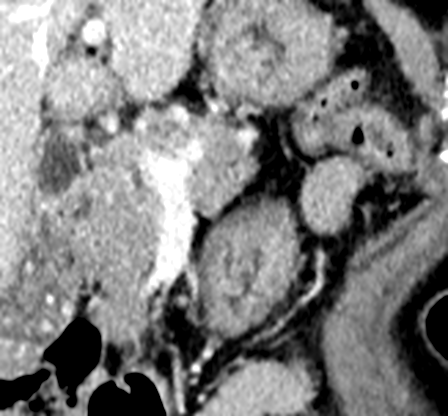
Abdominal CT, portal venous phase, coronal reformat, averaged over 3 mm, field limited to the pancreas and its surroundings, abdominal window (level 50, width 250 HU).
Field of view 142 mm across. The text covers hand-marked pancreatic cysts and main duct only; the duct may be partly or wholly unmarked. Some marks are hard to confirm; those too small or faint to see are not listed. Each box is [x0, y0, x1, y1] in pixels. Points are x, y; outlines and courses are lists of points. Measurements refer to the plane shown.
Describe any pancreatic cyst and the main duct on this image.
No pancreatic cyst is seen on this plane. The main duct is cut in two separate segments on this plane, about 3 mm in caliber. First duct segment at (137, 179). Second duct segment: (232, 163).